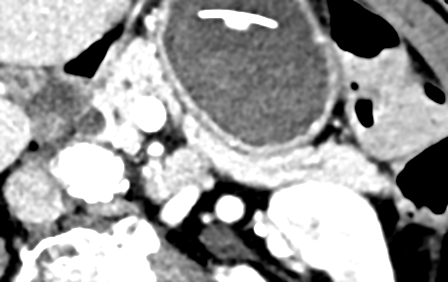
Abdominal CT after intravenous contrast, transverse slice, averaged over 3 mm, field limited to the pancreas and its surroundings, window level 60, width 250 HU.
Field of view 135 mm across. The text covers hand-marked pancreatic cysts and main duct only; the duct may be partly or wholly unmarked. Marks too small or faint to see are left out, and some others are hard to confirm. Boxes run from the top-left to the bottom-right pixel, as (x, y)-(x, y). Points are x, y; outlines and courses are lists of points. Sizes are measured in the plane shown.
Findings: No pancreatic cyst is seen on this slice. The main pancreatic duct meets this plane in three places, about 2 mm in diameter. First duct segment at (116, 115). Second duct segment at (126, 84). Position of the third duct segment: (308, 165).
IMPRESSION: Main duct up to about 2 mm wide where seen.